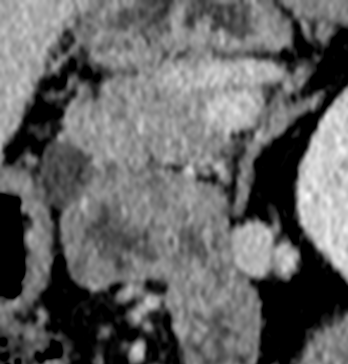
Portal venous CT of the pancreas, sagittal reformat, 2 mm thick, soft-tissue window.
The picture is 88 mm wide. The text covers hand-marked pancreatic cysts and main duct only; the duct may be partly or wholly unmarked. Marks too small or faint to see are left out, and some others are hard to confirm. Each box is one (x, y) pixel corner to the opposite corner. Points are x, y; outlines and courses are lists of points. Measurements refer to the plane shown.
FINDINGS: This plane shows a cyst in the pancreas, about 1.7 x 1.3 cm. Its attenuation is about 5 HU. The edge of the cyst runs through 61,143 68,143 89,157 89,176 73,199 60,206 54,206 48,202 48,189 38,183 37,172 43,151 48,146.
Conclusion: Pancreatic cyst, up to 17 mm.